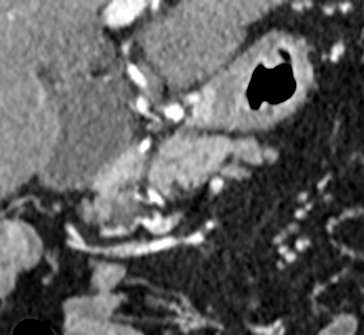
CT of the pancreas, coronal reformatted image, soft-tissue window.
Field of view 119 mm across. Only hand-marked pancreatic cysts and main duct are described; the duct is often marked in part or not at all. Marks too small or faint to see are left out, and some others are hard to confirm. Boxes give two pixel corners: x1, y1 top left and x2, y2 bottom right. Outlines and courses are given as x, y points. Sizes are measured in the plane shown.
On this image: Pancreatic cystic lesion, about 9 by 6 mm in this plane. Its attenuation is about 20 HU. Position of the cyst: x1=110 y1=204 x2=133 y2=226.
IMPRESSION: Pancreatic cystic lesion.